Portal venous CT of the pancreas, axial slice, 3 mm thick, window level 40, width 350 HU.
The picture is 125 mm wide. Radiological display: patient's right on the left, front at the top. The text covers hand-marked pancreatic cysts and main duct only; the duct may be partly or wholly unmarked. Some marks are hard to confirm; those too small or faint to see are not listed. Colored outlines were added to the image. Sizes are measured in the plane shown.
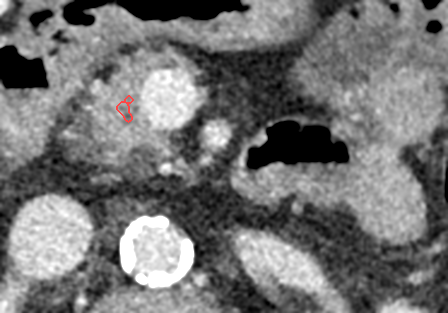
Description: The red outline marks the main pancreatic duct. The main duct crosses this plane, about 3 mm in caliber.
Conclusion: Main pancreatic duct up to about 3 mm in this view.